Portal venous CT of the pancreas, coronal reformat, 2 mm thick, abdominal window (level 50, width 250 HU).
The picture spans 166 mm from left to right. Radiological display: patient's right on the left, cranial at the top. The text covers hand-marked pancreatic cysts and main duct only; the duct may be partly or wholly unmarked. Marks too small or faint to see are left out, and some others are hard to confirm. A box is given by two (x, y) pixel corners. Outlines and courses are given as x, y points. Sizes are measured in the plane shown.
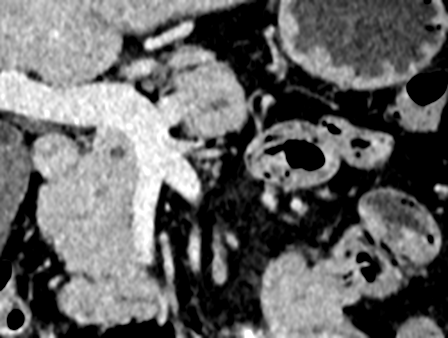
Findings: This plane does not pass through a cyst. The main duct is cut in two separate segments on this plane, about 4 mm wide. First duct segment: (117, 152). Second duct segment: (216, 105).
Conclusion: Main duct up to about 4 mm wide where seen.